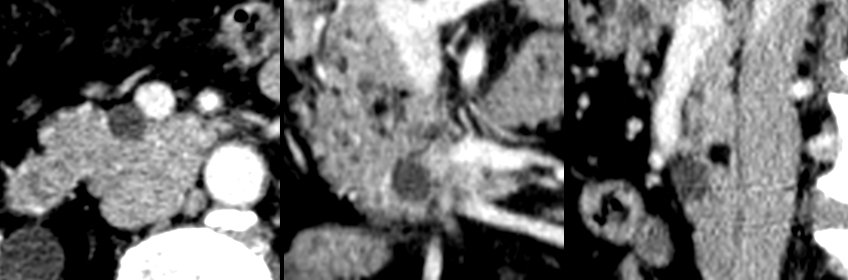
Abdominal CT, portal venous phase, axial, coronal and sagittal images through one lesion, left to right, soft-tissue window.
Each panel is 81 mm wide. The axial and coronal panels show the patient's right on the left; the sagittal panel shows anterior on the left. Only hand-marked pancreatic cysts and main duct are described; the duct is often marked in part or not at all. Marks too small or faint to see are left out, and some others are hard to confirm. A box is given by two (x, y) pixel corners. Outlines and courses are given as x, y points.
FINDINGS: All three panels show a cyst in the pancreas. Here it spans about 12 mm from side to side, 11 mm from front to back and 15 mm from top to bottom. Its volume is about 0.89 mL. One further cyst is also in view. The central lesion measures about 10 HU. Outline of the cyst on the axial panel: (118, 104) (135, 105) (142, 111) (145, 119) (145, 128) (139, 140) (122, 141) (111, 131) (108, 124) (108, 116) (112, 108). The edge of the cyst on the coronal panel runs through (407, 156) (413, 157) (419, 164) (429, 169) (428, 179) (431, 185) (426, 196) (422, 200) (412, 204) (407, 204) (401, 199) (392, 187) (391, 178) (397, 160). Outline of the cyst on the sagittal panel: (686, 155) (690, 155) (697, 161) (705, 164) (710, 172) (704, 195) (693, 204) (685, 203) (679, 198) (677, 188) (672, 181) (672, 172) (675, 166) (679, 160).
Summary: Pancreatic cyst, up to 15 mm.